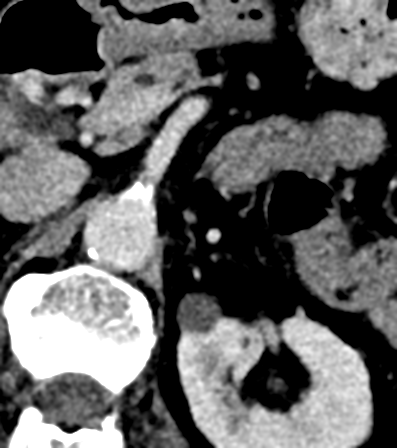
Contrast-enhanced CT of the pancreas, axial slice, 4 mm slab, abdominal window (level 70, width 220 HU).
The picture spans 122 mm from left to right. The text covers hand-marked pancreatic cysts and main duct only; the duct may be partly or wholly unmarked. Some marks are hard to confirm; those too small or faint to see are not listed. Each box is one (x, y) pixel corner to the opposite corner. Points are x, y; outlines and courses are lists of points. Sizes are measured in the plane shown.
No pancreatic cyst is seen on this slice. The main pancreatic duct is cut across, about 4 mm wide. Main duct at (144, 79).